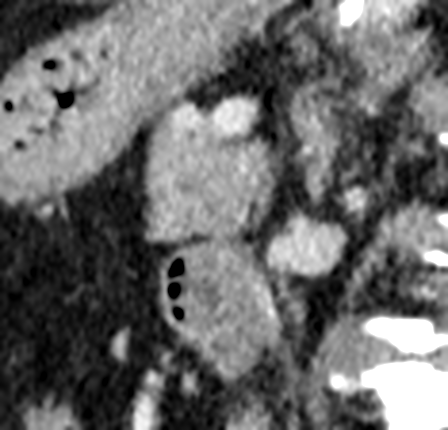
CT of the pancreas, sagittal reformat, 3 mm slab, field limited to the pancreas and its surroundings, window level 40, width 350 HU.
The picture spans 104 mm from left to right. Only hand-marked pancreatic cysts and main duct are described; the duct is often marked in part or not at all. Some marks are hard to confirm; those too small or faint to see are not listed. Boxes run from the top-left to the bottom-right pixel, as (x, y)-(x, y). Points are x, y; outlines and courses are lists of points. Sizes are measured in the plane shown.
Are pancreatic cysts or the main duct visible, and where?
The main duct crosses this plane, about 2 mm in diameter. Main duct at (187, 188).